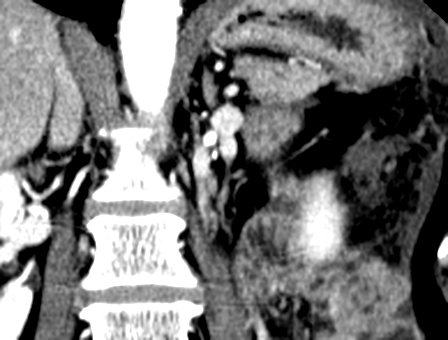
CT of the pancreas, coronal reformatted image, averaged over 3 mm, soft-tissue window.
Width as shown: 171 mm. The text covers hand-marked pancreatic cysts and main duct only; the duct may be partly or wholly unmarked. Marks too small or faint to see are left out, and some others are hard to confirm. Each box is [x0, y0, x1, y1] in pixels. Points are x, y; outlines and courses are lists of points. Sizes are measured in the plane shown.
Findings: No pancreatic cyst is seen on this plane. The main pancreatic duct is cut across, about 3 mm in diameter. Main duct at (280, 75).
Impression: Main duct up to about 3 mm wide where seen.